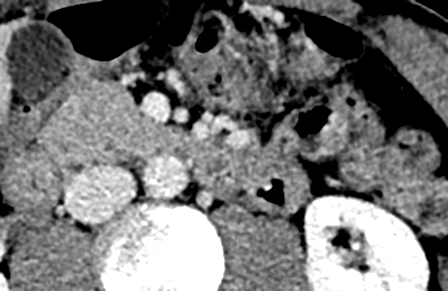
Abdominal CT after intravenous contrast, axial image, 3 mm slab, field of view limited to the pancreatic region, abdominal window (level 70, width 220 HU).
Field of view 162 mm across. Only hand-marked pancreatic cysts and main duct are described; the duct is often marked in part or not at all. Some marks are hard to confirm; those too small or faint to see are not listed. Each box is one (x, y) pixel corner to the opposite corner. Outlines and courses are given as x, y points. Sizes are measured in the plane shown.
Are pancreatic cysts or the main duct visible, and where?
Pancreatic cyst, about 4 mm in this plane. Cyst at (108, 146).